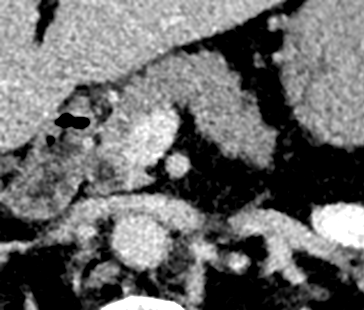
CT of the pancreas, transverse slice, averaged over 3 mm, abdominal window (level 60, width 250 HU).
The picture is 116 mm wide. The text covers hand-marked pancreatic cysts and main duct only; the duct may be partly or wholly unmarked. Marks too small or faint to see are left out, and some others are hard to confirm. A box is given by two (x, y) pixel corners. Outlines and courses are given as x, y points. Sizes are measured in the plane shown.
On this image: This slice shows a cystic lesion in the pancreas, about 5 mm. Cyst: (244, 102).
Conclusion: Pancreatic cystic lesion.